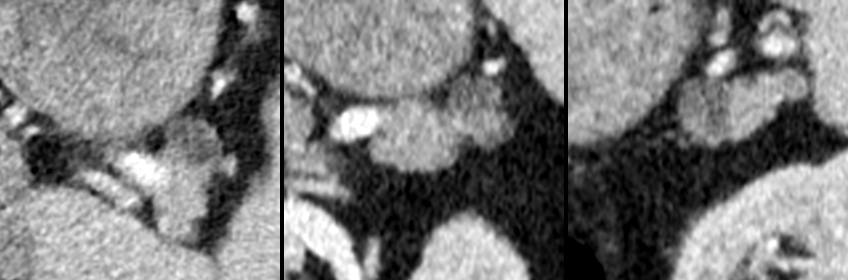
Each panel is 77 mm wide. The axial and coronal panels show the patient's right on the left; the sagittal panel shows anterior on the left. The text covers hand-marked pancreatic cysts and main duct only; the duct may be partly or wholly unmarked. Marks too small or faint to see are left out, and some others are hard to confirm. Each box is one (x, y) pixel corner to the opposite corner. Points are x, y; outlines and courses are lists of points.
Portal venous CT of the pancreas, axial, coronal and sagittal images through one lesion, left to right, abdominal window (level 40, width 350 HU).
- Lesion: The three planes cross in a pancreatic cystic lesion. Here it spans about 15 mm from side to side, 13 mm from front to back and 16 mm from top to bottom. Volume: about 1.2 mL.
- Measurements: It measures about 10 HU.
- Position: The edge of the cyst on the axial panel runs through 178,119 192,119 204,126 208,134 219,145 217,155 199,164 188,163 166,136 166,130 169,124. The edge of the cyst on the coronal panel runs through 463,75 468,75 472,78 485,77 494,89 493,96 501,105 498,108 480,110 466,117 451,107 449,99 454,85. The edge of the cyst on the sagittal panel runs through 707,75 722,83 727,91 728,98 727,111 721,119 718,128 712,131 708,130 706,125 707,118 703,113 691,112 681,103 686,86 692,80.
- Impression: 16 mm cystic lesion in the pancreas.